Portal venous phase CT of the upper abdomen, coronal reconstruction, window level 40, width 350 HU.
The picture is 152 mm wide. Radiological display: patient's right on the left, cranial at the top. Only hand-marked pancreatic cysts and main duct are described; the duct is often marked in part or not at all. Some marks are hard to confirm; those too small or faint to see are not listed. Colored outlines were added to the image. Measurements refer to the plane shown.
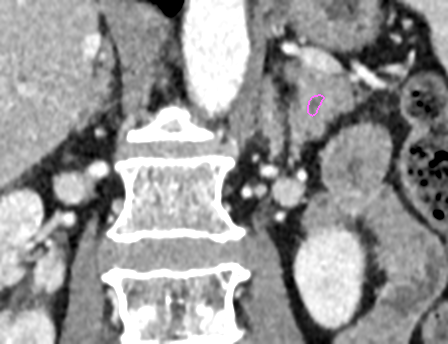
On this image: The pink outline marks the main pancreatic duct. No pancreatic cyst is seen on this plane. The main duct crosses this plane, about 3 mm in caliber.
Impression: Main pancreatic duct up to about 3 mm in this view.